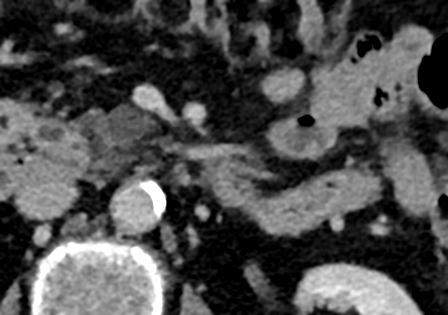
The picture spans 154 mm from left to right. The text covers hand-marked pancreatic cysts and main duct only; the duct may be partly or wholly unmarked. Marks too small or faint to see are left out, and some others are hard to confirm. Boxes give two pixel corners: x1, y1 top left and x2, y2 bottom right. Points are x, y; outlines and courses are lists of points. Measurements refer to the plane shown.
Portal venous CT of the pancreas, axial slice, 3 mm slab, field of view limited to the pancreatic region, window level 50, width 300 HU.
FINDINGS: This slice shows a cystic lesion in the pancreas, about 20 x 14 mm. Its attenuation is about 5 HU. Position of the cyst: x1=92 y1=108 x2=150 y2=148.
Summary: Cystic lesion in the pancreas.